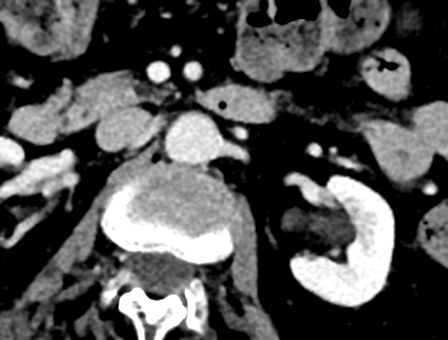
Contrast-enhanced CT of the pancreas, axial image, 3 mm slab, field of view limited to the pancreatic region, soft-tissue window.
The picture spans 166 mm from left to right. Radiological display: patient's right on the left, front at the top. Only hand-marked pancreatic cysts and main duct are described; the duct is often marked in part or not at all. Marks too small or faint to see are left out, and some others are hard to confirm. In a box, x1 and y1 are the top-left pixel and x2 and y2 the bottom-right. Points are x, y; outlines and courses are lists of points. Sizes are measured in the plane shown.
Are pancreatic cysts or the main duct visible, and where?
A cyst is seen in the pancreas; it measures about 6 x 4 mm here. Cyst: x1=135 y1=84 x2=148 y2=97.